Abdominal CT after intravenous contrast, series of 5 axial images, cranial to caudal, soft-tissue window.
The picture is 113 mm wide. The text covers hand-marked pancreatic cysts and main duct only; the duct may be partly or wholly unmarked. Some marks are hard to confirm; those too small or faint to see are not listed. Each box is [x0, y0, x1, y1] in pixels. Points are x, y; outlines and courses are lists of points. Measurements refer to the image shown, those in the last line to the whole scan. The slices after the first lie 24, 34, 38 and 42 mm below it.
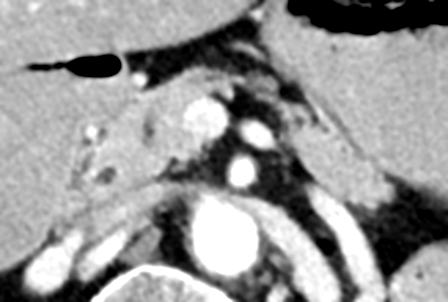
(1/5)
No pancreatic cyst is seen on this slice. The main pancreatic duct meets this plane in three places, about 3 mm wide. First duct segment at (148, 130). Second duct segment: (208, 77). Position of the third duct segment: (298, 122).
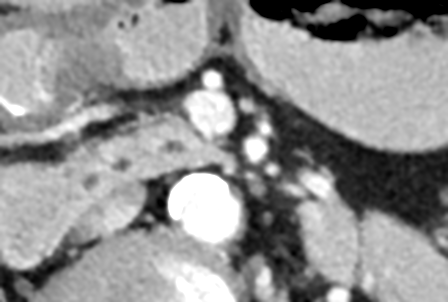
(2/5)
This slice shows a cyst in the pancreas, about 6 x 4 mm. The main pancreatic duct is cut across, about 3 mm in diameter. Cyst at [162, 140, 184, 154]. Position of the main duct: (121, 165).
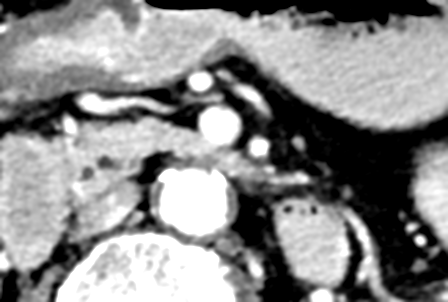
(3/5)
No pancreatic cyst is seen on this slice. The main pancreatic duct is cut across, about 4 mm in diameter. Position of the main duct: (103, 162).
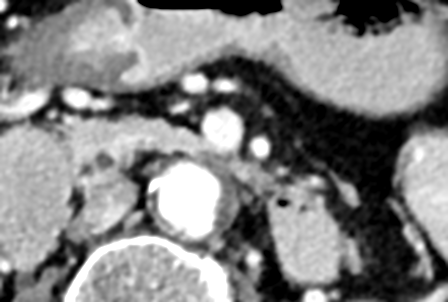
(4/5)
This slice does not pass through a cyst. The main pancreatic duct is cut across, about 4 mm wide. Main duct at (103, 160).
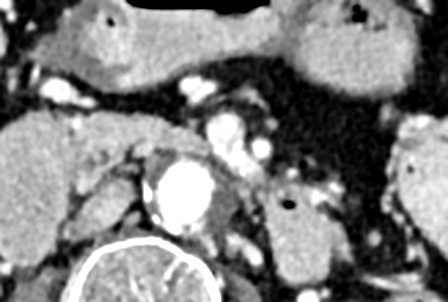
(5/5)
No pancreatic cyst is seen on this slice. The main pancreatic duct is cut across, about 4 mm in diameter. Position of the main duct: (104, 157).
Summary: The largest cyst measures up to 8 mm. Main pancreatic duct up to about 4 mm.